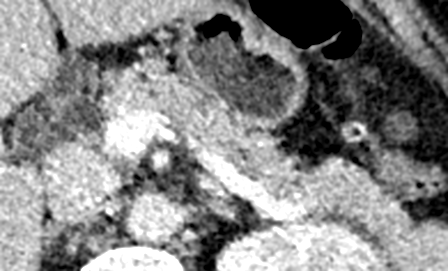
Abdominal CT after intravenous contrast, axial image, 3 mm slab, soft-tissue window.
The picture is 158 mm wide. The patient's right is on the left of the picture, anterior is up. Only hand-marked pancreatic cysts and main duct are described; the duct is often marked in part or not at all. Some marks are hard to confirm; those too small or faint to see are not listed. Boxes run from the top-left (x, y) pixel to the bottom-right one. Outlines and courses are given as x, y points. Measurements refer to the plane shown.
Description: No pancreatic cyst is seen on this slice. The main duct is cut in two separate segments on this slice, about 3 mm in diameter. Position of the first duct segment: (143, 77). Second duct segment at (244, 155).
IMPRESSION: Main pancreatic duct up to about 3 mm in this view.